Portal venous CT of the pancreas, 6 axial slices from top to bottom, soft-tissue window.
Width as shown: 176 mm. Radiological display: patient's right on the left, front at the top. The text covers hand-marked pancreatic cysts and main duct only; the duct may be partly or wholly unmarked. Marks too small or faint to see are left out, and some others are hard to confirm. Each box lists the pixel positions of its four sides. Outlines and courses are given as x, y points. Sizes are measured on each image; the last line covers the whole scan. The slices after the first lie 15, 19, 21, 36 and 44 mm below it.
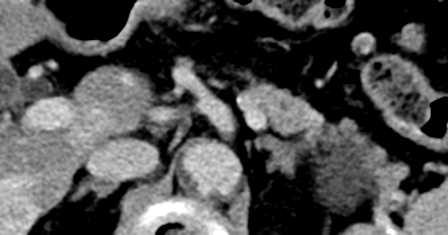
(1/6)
No pancreatic cyst is seen on this slice. The main duct crosses this plane, about 2 mm in caliber. Main duct: (283, 106).
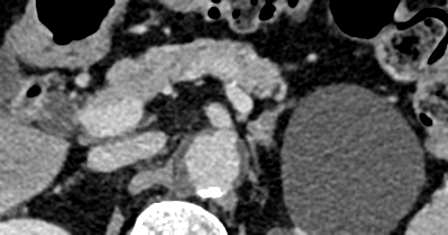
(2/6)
A cystic lesion is seen in the pancreas; it measures about 3 mm here. The main duct is cut in two separate segments on this slice, about 3 mm wide. Position of the cyst: (201, 48). Course of the first duct segment: (132, 78) (145, 72). Position of the second duct segment: (239, 58).
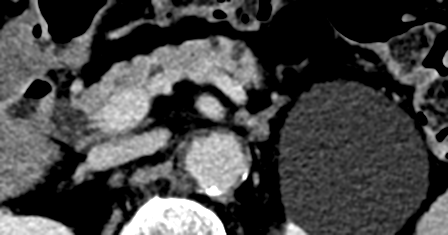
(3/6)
There are two pancreatic cystic lesions in view. They are listed from left to right on the picture. The first is about 6 x 5 mm. The second is about 7 x 5 mm. First cyst: left=209, top=36, right=220, bottom=49. Second cyst: left=231, top=44, right=244, bottom=60.
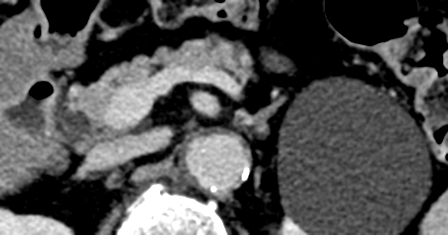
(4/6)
This slice shows three cystic lesions in the pancreas. They are listed from left to right on the picture. The first measures about 4 mm. The second is about 6 by 4 mm. The third measures about 6 x 4 mm. Position of the first cyst: (115, 82). Second cyst: left=209, top=35, right=219, bottom=49. Third cyst: left=232, top=45, right=243, bottom=58.
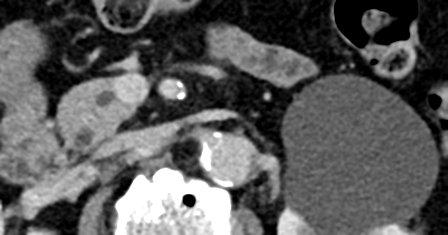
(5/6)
There is a pancreatic cystic lesion, measuring about 8 x 5 mm on this slice. Cyst at left=96, top=91, right=114, bottom=105.
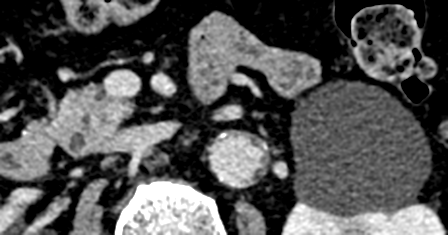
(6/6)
There are two pancreatic cystic lesions in view. They are listed from left to right on the picture. The first is about 4 mm. The second measures about 4 mm. First cyst: (85, 119). Second cyst at (99, 96).
Conclusion: Six cystic lesions of the pancreas, the largest 15 mm. Main pancreatic duct up to about 3 mm.